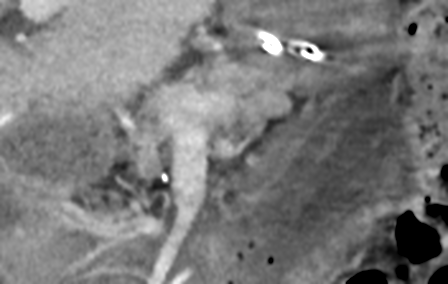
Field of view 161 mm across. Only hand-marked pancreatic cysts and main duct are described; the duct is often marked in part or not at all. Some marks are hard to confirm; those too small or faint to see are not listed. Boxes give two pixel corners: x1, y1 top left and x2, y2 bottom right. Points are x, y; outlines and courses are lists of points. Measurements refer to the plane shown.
Abdominal CT, portal venous phase, coronal reformatted image, averaged over 3 mm, window level 50, width 250 HU.
Description: The main duct is cut in two separate segments on this plane, 2 to 4 mm in diameter. First duct segment at (162, 147). Position of the second duct segment: (248, 94).
IMPRESSION: Main pancreatic duct up to about 4 mm in this view.